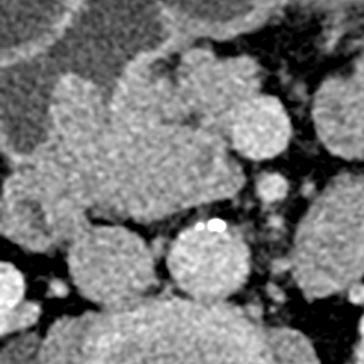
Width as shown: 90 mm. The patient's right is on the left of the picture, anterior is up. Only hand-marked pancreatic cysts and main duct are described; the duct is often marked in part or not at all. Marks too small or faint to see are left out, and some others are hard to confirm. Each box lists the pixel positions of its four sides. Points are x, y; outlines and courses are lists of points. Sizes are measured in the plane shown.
Abdominal CT after intravenous contrast, axial image, window level 50, width 250 HU.
- Main duct: The main pancreatic duct is cut across, about 4 mm in diameter.
- Position: Position of the main duct: (193, 120).
- Impression: Main duct up to about 4 mm wide where seen.